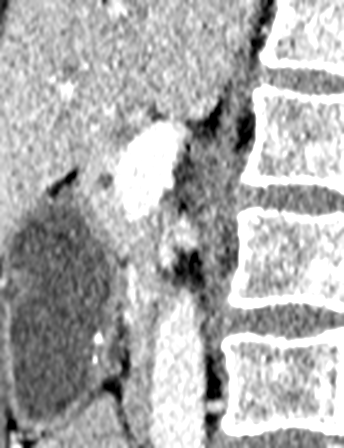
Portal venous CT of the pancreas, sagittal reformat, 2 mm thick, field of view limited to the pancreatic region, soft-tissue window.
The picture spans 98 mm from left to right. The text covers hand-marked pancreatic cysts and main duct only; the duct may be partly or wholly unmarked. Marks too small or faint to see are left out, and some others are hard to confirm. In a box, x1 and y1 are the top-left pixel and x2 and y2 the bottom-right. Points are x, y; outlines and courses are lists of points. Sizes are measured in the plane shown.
- Cysts: This plane does not pass through a cyst.
- Main duct: The main duct crosses this plane, about 3 mm wide.
- Position: Position of the main duct: (105, 180).
- Impression: Main duct up to about 3 mm wide where seen.